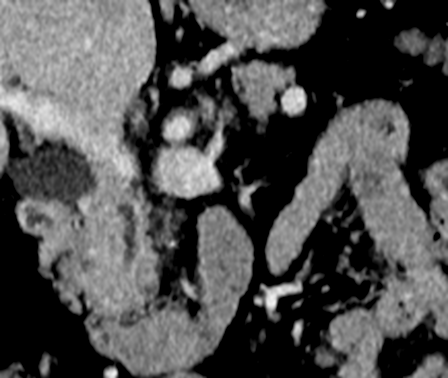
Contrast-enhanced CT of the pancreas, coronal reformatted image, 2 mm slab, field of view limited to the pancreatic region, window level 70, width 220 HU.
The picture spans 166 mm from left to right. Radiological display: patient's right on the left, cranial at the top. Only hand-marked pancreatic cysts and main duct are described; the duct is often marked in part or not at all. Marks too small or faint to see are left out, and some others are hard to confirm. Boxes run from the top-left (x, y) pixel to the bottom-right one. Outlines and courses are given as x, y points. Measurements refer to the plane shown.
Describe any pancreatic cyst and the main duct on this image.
This plane does not pass through a cyst. The main pancreatic duct runs in this plane for about 25 mm, about 5 mm in diameter. Course of the main duct: 122,206 130,227 127,258.